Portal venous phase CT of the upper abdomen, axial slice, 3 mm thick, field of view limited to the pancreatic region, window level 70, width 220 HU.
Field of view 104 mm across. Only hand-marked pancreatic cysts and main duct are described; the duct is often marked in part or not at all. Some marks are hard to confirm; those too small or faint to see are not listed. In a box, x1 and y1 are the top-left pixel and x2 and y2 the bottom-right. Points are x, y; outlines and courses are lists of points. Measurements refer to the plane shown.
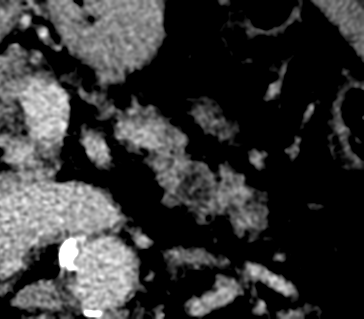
Description: A cystic lesion is seen in the pancreas; it measures about 1.2 x 1.0 cm here. Its attenuation is about 0 HU. Cyst at x1=175 y1=167 x2=210 y2=205.
Summary: Pancreatic cystic lesion.